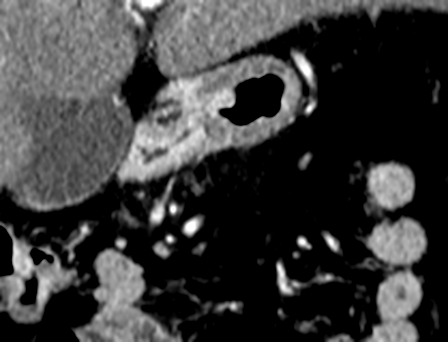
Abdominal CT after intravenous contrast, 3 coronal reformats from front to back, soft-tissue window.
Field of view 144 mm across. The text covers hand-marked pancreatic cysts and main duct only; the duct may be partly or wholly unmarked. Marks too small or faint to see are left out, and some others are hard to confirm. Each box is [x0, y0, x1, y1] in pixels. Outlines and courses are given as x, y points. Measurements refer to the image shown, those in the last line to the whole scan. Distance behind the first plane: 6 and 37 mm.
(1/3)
There is a pancreatic cystic lesion, measuring about 4 mm on this plane. Cyst: (132, 224).
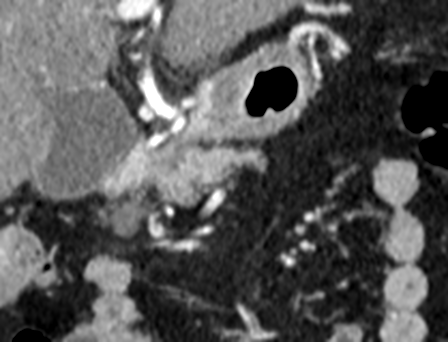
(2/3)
Pancreatic cystic lesion, about 11 by 8 mm in this plane. Its attenuation is about 30 HU. Outline of the cyst: 118,206 124,208 138,219 137,230 128,238 119,235 111,221 114,209.
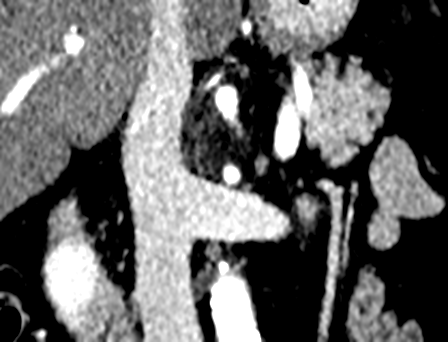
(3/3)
This plane shows a cystic lesion in the pancreas, about 4 mm. Position of the cyst: (370, 115).
Summary: Two pancreatic cysts; the largest measures up to 13 mm.